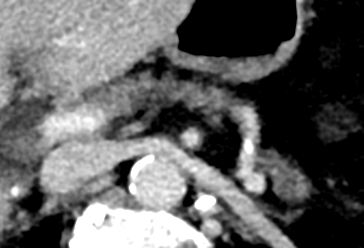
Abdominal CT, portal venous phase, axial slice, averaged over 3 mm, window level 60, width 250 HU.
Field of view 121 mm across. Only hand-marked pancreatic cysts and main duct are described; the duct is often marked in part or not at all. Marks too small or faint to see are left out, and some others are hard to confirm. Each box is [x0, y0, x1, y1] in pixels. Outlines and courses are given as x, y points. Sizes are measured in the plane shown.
This slice shows a cystic lesion in the pancreas, about 9 x 5 mm. Outline of the cyst: 288,176 295,176 297,179 297,184 293,188 289,187 287,190 289,197 296,197 296,201 294,202 282,198 282,184.